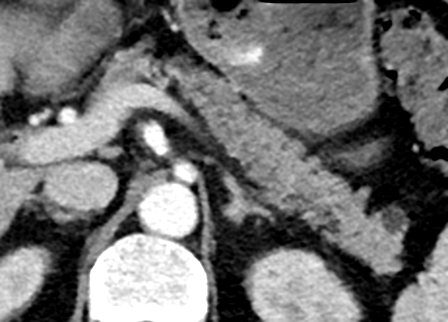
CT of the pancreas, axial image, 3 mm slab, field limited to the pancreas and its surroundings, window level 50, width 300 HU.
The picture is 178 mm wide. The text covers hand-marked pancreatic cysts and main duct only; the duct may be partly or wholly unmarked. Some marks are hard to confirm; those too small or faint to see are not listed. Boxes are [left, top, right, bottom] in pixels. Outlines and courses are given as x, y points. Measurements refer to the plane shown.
{"cysts": "A cystic lesion is seen in the pancreas; it measures about 10 by 8 mm here.", "measurements": "It measures about -5 HU.", "position": "Cyst at [381, 209, 403, 233].", "impression": "Cystic lesion in the pancreas."}